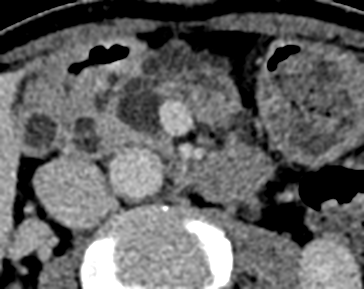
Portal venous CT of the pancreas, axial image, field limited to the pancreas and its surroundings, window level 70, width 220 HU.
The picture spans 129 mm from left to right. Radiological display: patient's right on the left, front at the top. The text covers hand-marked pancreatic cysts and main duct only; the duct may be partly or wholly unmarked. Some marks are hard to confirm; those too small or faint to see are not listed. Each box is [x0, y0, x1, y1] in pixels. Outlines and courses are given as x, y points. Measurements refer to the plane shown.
On this image: This slice shows seven cystic areas. From left to right on the picture: The first is about 12 x 8 mm. The second measures about 8 x 5 mm. The third is about 4 mm. The fourth is about 3.6 x 1.8 cm. The fifth is about 4 mm. The sixth is about 12 x 8 mm. The seventh is about 7 mm. The first, second, fourth, fifth and sixth are parts of one lesion that join on other planes. The second and fourth lie within 3 mm of each other; together they span about 40 x 26 mm. The seventh measures about 10 HU. Outline of the first area: 81,119 86,119 91,123 89,134 95,136 98,139 98,143 95,149 90,152 80,147 75,141 75,126. The edge of the second area runs through 104,91 111,91 114,93 114,96 111,97 100,109 98,109 94,99 97,95. Third area at (113, 79). Outline of the fourth area: 177,44 189,47 197,64 194,68 158,71 154,78 165,75 167,78 156,85 153,77 148,80 147,89 161,97 157,108 158,135 128,126 117,115 117,104 125,93 126,82 143,76 144,60. Position of the fifth area: (185, 93). Outline of the sixth area: 205,73 219,76 225,87 224,90 219,90 212,96 208,96 206,90 200,88 195,81 197,75. Seventh area at [236, 114, 253, 132].
Conclusion: Three cystic lesions of the pancreas on this image.